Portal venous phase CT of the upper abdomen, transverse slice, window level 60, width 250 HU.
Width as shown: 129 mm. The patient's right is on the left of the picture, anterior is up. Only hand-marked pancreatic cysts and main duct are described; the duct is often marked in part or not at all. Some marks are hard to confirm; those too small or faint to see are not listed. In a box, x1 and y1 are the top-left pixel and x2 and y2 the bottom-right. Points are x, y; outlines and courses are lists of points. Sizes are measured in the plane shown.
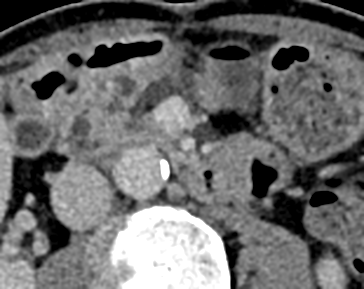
Findings: One pancreatic cystic lesion appears as four separate parts on this slice. They are listed from left to right on the picture. The first is about 7 x 5 mm. The second measures about 5 mm. The third is about 7 x 4 mm. The fourth measures about 23 by 8 mm. The second and third are under 3 mm apart and together measure about 13 x 6 mm. First part: x1=74 y1=123 x2=86 y2=140. Second part at x1=109 y1=99 x2=118 y2=110. Position of the third part: x1=118 y1=76 x2=132 y2=95. Outline of the fourth part: 160,80 166,80 172,85 176,86 181,92 173,93 160,101 134,121 136,125 135,129 130,129 127,126 127,122 131,118 130,109 137,97 151,82.
Impression: Pancreatic cystic lesion.